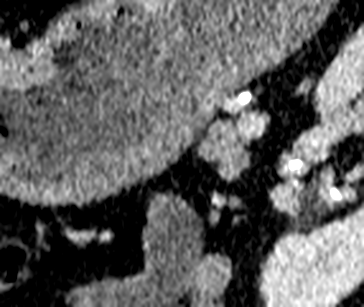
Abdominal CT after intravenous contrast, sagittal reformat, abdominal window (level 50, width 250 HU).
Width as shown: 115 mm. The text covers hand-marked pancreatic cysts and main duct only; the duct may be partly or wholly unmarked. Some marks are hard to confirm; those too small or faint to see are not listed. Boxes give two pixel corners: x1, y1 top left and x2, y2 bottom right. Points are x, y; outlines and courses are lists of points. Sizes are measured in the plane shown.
Findings: Pancreatic cystic lesion, about 4 mm in this plane. Cyst: (219, 137).
Conclusion: Cystic lesion in the pancreas.